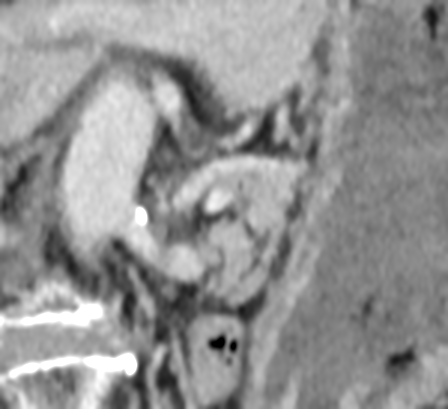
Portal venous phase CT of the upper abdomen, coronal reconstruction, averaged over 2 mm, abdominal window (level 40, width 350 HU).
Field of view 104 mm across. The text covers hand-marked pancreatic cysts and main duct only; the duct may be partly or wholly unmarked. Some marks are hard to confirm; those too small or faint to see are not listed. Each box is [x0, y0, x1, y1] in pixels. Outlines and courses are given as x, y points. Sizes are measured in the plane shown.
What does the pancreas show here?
This plane does not pass through a cyst. The main pancreatic duct is cut across, about 3 mm wide. Main duct: (257, 251).